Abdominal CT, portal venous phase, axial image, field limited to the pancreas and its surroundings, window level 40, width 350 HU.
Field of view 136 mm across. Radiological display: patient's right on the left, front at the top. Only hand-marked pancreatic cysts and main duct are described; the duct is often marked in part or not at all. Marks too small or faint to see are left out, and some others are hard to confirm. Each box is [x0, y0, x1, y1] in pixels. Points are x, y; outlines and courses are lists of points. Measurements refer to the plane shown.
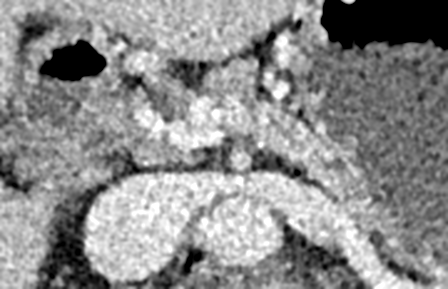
- Cysts: This slice does not pass through a cyst.
- Main duct: The main duct can be followed for about 7 mm on this slice, about 2 mm in caliber.
- Position: Course of the main duct: 272,119 278,127.
- Impression: Main duct up to about 2 mm wide where seen.